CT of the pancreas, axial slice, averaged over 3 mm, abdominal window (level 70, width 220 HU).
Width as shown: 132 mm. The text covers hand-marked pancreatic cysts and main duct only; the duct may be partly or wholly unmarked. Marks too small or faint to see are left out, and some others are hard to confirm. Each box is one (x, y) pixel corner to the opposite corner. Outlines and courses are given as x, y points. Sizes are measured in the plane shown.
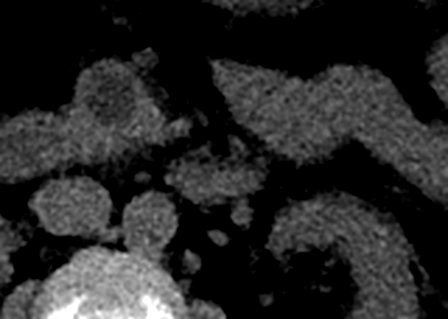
On this image: There is a pancreatic cyst, measuring about 1.8 x 1.6 cm on this slice. Its attenuation is about 0 HU. Outline of the cyst: 108,68 113,69 120,75 130,78 137,92 137,107 127,121 121,124 105,124 101,122 87,108 84,100 85,93 89,91 93,85 90,82 93,71.
Conclusion: Cyst in the pancreas.